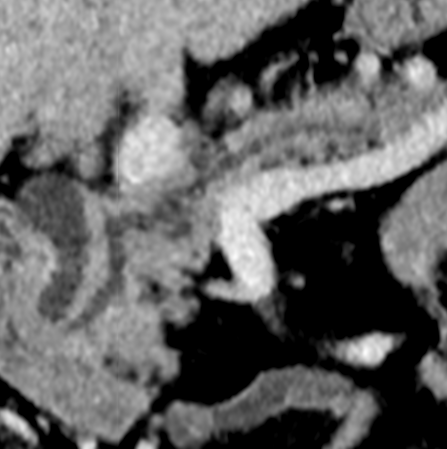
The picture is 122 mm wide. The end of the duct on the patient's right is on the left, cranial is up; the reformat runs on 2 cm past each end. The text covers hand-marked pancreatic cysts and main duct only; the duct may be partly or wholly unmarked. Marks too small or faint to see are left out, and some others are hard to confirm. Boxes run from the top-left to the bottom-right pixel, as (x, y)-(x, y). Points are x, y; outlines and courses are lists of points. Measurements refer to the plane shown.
CT of the pancreas, curved reformat following the pancreatic duct, abdominal window (level 60, width 250 HU).
- Cysts: This reformat shows a cystic lesion in the pancreas, about 7 by 4 mm. On the reformat it is in the middle third, caudal to the duct.
- Measurements: It lies less than 1 mm from the main pancreatic duct on this image.
- Main duct: The main pancreatic duct can be followed for about 90 mm in one stretch, and two shorter segments are also cut; it is 2 to 7 mm in diameter.
- Position: Cyst at (171, 223)-(192, 240). The first duct segment runs through (70, 329) (115, 284) (126, 222) (186, 193) (237, 159) (291, 130). The second duct segment runs through (312, 128) (334, 128). Course of the third duct segment: (353, 130) (374, 132).
- Impression: Pancreatic cystic lesion. Main pancreatic duct up to about 7 mm in this view.